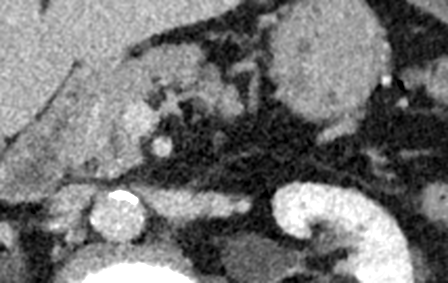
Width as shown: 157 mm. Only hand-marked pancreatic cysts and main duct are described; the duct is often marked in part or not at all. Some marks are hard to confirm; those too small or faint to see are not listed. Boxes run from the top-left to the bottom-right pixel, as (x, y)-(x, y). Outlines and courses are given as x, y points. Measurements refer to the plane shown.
CT of the pancreas, transverse slice, averaged over 3 mm, soft-tissue window.
The main duct can be followed for about 13 mm on this slice, about 4 mm in caliber. The main duct runs through (114, 129) (116, 154).